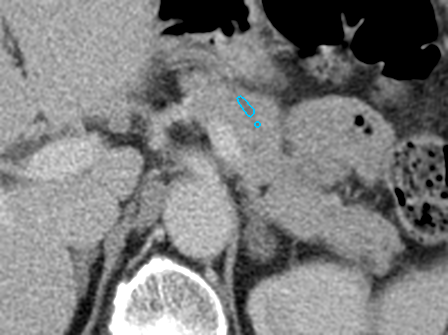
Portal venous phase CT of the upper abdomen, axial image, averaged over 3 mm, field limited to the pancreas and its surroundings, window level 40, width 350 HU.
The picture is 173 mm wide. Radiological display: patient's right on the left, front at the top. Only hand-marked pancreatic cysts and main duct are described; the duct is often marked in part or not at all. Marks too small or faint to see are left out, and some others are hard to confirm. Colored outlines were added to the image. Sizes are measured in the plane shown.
The blue outline marks the main pancreatic duct. No pancreatic cyst is seen on this slice. An 8 mm stretch of the main pancreatic duct lies in the plane, about 3 mm wide.